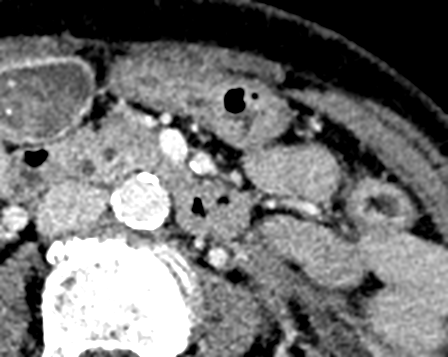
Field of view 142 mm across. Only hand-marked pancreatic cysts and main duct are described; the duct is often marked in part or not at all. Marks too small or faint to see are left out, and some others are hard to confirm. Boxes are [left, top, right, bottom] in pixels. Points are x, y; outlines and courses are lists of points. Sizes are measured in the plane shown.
Contrast-enhanced CT of the pancreas, transverse slice, 3 mm thick, field of view limited to the pancreatic region, soft-tissue window.
- Cysts: This slice does not pass through a cyst.
- Main duct: The main duct crosses this plane, about 4 mm in caliber.
- Position: Main duct: (108, 154).
- Impression: Main pancreatic duct up to about 4 mm in this view.